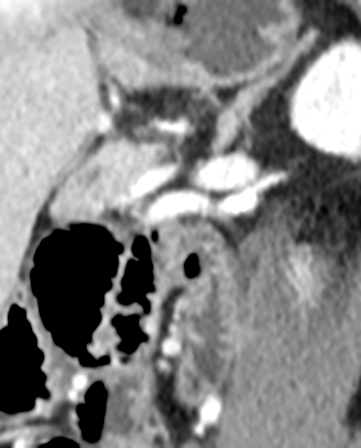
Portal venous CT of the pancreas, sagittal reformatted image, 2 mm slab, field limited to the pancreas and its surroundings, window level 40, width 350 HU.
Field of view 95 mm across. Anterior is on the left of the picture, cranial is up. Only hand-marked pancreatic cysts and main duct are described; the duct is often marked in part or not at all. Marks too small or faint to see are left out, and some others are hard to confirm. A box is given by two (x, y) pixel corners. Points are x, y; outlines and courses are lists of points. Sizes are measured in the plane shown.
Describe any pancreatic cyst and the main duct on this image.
This plane does not pass through a cyst. The main pancreatic duct runs in this plane for about 7 mm, about 2 mm in caliber. Course of the main duct: (84, 180) (94, 174).